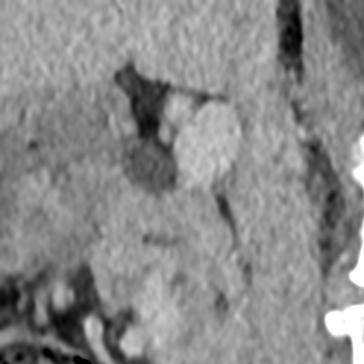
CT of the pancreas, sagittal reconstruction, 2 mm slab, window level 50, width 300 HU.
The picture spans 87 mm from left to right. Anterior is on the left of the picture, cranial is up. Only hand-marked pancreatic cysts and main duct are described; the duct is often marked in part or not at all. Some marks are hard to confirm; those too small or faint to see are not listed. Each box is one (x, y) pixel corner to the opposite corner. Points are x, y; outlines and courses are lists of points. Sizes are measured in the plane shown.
Findings: There is a pancreatic cystic lesion, measuring about 15 by 11 mm on this plane. Its attenuation is about 5 HU; the surrounding tissue measures about 75 HU. It lies about 9 mm from the main duct. The main pancreatic duct meets this plane in two places, about 4 mm wide. Cyst at (123, 138) to (177, 197). The first duct segment runs through 145,237 178,242. Second duct segment: (221, 305).
Impression: Pancreatic cystic lesion. Main duct up to about 4 mm wide where seen.